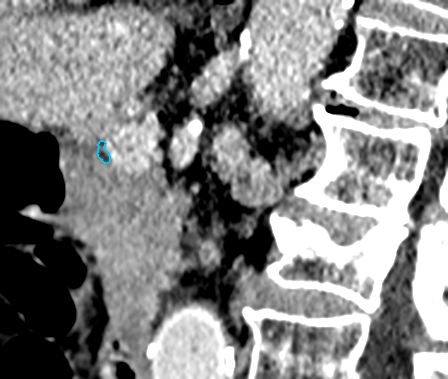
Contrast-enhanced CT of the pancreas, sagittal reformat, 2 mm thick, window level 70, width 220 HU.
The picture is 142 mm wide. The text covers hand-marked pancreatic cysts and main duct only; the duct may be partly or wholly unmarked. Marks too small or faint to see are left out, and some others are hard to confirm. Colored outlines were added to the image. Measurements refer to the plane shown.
{"outlines": "The structure outlined in blue is the main pancreatic duct.", "cysts": "This plane does not pass through a cyst.", "main duct": "The main duct crosses this plane, about 3 mm in diameter.", "impression": "Main duct up to about 3 mm wide where seen."}